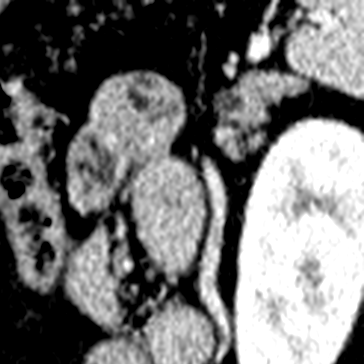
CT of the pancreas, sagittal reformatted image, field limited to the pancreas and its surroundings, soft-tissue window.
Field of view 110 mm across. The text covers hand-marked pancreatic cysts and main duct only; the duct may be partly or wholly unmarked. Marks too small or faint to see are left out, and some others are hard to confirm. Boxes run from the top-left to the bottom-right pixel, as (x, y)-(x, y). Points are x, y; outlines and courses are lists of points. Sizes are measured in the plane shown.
Description: A cystic lesion is seen in the pancreas; it measures about 9 mm here. It measures about 10 HU. Cyst at (214, 89)-(242, 118).
IMPRESSION: Cystic lesion in the pancreas.